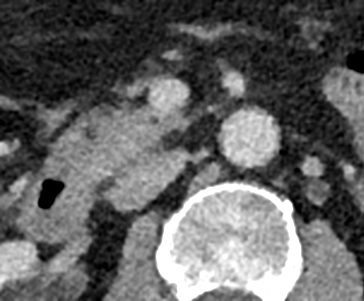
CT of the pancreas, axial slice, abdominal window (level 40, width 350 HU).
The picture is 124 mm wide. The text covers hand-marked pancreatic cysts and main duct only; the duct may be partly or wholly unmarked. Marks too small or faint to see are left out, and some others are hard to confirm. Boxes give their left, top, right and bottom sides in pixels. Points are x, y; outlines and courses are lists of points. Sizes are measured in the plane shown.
- Cysts: This slice shows two cysts in the pancreas. From left to right on the picture: The first measures about 5 mm. The second measures about 4 mm.
- Position: First cyst at (90, 133). Second cyst: (153, 120).
- Impression: Two cystic lesions of the pancreas on this image.